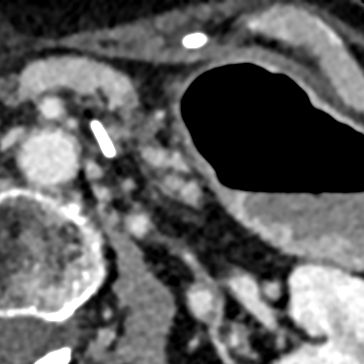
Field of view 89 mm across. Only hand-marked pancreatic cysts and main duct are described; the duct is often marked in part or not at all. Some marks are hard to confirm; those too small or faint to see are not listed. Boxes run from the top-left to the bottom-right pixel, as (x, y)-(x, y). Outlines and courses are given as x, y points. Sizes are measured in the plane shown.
Portal venous phase CT of the upper abdomen, transverse slice, abdominal window (level 50, width 300 HU).
{"cysts": "This slice shows a cystic lesion in the pancreas, about 6 by 4 mm.", "position": "Cyst at (129, 109)-(145, 131).", "impression": "Pancreatic cystic lesion."}